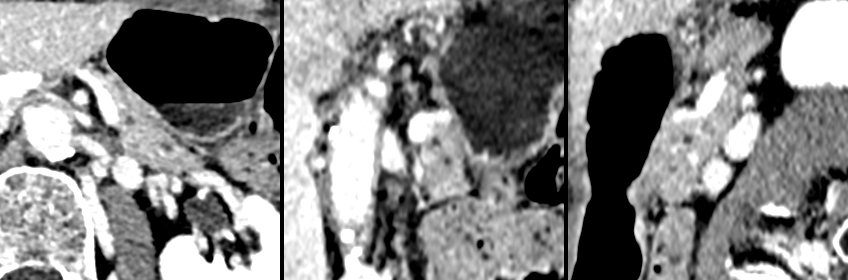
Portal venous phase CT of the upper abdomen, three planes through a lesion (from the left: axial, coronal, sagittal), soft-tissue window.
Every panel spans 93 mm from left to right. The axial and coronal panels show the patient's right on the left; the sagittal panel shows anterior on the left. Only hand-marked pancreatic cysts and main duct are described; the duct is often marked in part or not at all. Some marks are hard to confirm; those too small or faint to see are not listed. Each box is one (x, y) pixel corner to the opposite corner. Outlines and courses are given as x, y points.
The three planes cross in a pancreatic cystic lesion. Here it spans about 4 mm from side to side, 3 mm from front to back and 5 mm from top to bottom. The main duct can be seen on the axial and coronal panels, about 2 mm in diameter. At its closest the lesion is about 4 mm from the main duct. Position of the cyst on the axial panel: (129, 119). Cyst on the coronal panel: (429, 135) to (440, 149). Cyst on the sagittal panel at (687, 140).